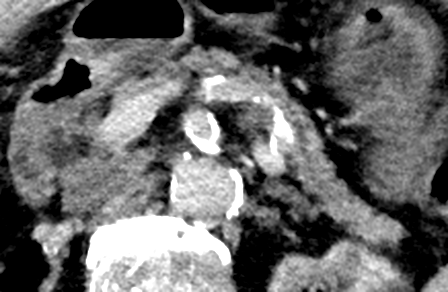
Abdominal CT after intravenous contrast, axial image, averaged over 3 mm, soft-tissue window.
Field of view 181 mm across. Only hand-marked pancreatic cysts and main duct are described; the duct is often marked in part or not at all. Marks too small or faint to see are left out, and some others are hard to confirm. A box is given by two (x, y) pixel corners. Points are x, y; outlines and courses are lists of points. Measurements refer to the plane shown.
There is a pancreatic cyst, measuring about 9 by 6 mm on this slice. The main duct is cut in five separate segments on this slice, 2 to 4 mm in caliber. Cyst at (251, 103)-(267, 124). First duct segment: (275, 94). Position of the second duct segment: (292, 112). Course of the third duct segment: (296, 122) (302, 139). Fourth duct segment: (303, 149). Fifth duct segment at (308, 158).